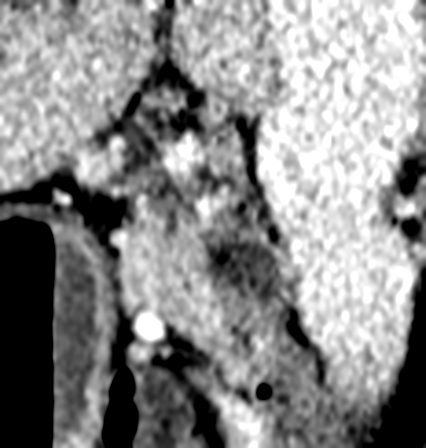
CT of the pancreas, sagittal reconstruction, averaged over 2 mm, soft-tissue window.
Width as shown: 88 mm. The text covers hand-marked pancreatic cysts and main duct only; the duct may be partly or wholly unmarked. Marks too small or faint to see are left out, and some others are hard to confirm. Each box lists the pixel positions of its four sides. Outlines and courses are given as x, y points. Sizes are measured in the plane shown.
This plane shows a cyst in the pancreas, about 19 x 15 mm. Its attenuation is about 15 HU; the surrounding tissue measures about 85 HU. Outline of the cyst: (243, 217) (244, 230) (271, 251) (277, 269) (276, 292) (266, 302) (257, 300) (224, 302) (220, 298) (216, 282) (208, 274) (205, 236) (212, 231) (233, 228).